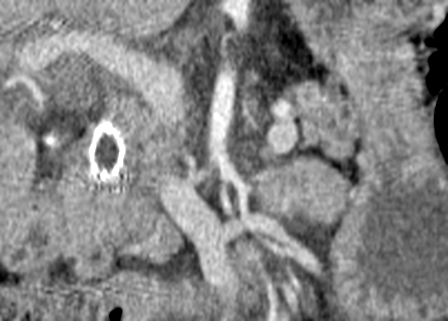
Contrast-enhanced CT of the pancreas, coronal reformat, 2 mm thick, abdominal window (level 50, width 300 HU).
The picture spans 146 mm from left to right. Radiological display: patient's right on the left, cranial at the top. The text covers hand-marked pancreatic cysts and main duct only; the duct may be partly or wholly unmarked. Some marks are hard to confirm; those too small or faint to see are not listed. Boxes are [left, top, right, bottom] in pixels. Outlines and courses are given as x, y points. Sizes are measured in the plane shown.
Description: The main pancreatic duct is cut across, about 3 mm in caliber. Main duct at (139, 147).
Summary: Main pancreatic duct up to about 3 mm in this view.